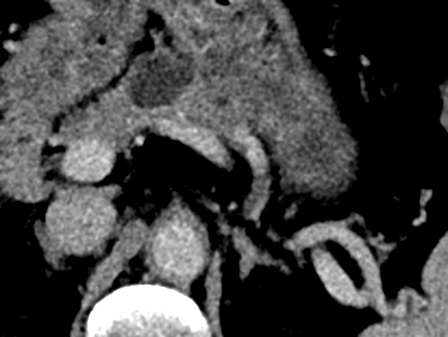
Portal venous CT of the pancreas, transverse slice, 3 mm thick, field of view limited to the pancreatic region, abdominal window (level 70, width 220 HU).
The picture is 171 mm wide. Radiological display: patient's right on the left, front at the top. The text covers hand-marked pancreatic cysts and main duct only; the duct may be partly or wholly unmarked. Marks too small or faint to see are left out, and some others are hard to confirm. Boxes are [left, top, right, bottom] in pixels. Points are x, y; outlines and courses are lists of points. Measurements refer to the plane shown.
Description: There is a pancreatic cystic lesion, measuring about 28 x 20 mm on this slice. It measures about 10 HU, against about 55 HU in the tissue around it. Cyst: [127, 53, 193, 108].
IMPRESSION: 28 mm cystic lesion in the pancreas.